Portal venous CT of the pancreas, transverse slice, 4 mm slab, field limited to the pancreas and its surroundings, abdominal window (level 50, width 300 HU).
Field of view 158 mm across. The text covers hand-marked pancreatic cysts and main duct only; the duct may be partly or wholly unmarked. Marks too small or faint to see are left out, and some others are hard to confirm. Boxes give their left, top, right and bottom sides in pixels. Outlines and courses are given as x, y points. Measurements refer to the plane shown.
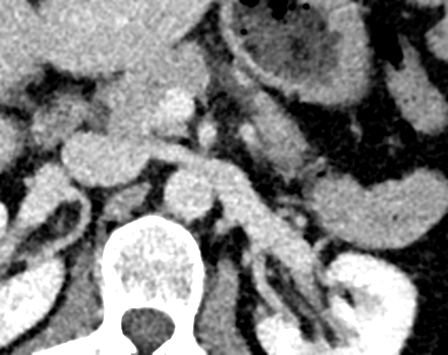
Description: This slice does not pass through a cyst. The main pancreatic duct is cut across, about 2 mm in caliber. Main duct: (156, 84).
IMPRESSION: Main pancreatic duct up to about 2 mm in this view.